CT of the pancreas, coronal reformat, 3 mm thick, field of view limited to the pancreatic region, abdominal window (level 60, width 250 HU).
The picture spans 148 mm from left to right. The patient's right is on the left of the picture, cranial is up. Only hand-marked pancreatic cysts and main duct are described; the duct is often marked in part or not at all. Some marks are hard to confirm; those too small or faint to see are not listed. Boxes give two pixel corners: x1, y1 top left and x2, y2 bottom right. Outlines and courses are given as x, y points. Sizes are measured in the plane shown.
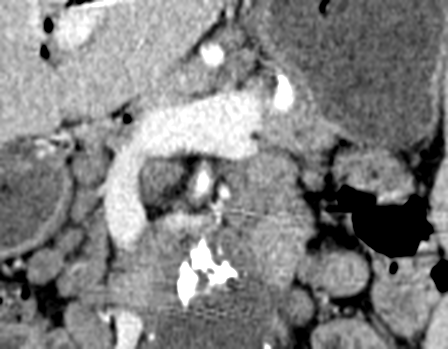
- Cysts: This plane does not pass through a cyst.
- Main duct: The main pancreatic duct is cut across, about 3 mm wide.
- Position: Main duct at (297, 133).
- Impression: Main pancreatic duct up to about 3 mm in this view.